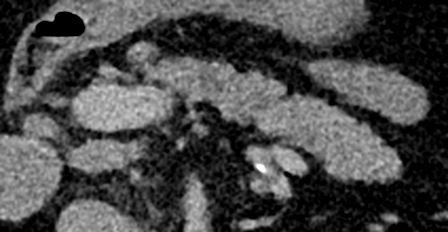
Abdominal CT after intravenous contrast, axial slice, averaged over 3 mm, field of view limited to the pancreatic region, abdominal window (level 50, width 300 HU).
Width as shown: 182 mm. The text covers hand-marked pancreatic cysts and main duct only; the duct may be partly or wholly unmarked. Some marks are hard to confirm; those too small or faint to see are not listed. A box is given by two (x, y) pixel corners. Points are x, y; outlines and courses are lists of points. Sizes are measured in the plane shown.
This slice shows a cyst in the pancreas, about 9 x 6 mm. Cyst at (198, 70)-(214, 86).